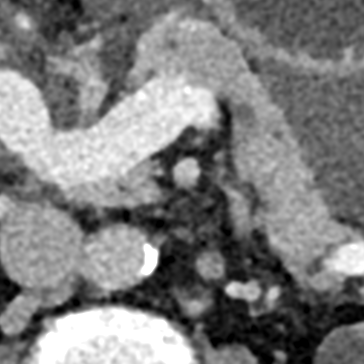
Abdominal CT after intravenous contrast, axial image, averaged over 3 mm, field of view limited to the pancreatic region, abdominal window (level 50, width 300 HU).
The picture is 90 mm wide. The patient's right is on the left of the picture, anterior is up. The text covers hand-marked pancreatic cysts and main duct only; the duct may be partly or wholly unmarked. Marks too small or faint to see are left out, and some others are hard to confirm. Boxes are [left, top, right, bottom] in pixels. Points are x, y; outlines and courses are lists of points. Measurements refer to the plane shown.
- Cysts: A cyst is seen in the pancreas; it measures about 6 by 4 mm here.
- Main duct: The main pancreatic duct meets this plane in two places, about 3 mm wide.
- Position: Position of the cyst: [237, 106, 253, 130]. First duct segment at (170, 43). Second duct segment at (278, 135).
- Impression: Pancreatic cyst. Main duct up to about 3 mm wide where seen.